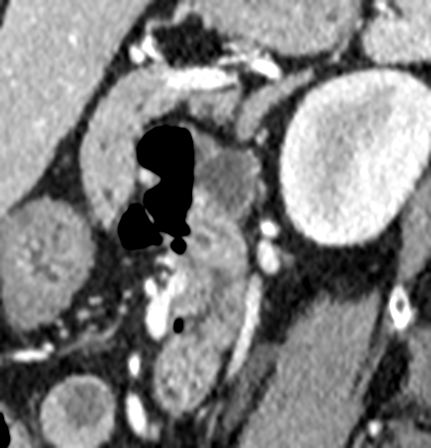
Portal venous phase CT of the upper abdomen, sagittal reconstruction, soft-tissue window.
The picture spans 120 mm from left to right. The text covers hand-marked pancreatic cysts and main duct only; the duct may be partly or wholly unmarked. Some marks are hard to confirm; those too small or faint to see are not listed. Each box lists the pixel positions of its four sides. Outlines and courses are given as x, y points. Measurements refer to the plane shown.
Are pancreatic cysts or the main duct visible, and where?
A cystic lesion is seen in the pancreas; it measures about 4 mm here. The main duct crosses this plane, about 2 mm wide. Cyst: (107, 191). Position of the main duct: (103, 143).